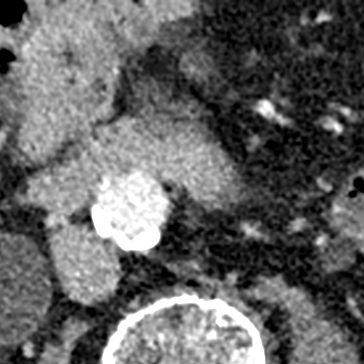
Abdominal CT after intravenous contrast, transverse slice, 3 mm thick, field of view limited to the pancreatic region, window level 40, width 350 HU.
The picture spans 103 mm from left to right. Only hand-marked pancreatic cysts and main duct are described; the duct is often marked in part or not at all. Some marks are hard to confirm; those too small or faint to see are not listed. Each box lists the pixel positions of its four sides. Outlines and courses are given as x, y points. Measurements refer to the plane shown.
FINDINGS: This slice shows a cyst in the pancreas, about 19 by 13 mm. Position of the cyst: left=132, top=75, right=187, bottom=136.
Conclusion: Cyst in the pancreas.